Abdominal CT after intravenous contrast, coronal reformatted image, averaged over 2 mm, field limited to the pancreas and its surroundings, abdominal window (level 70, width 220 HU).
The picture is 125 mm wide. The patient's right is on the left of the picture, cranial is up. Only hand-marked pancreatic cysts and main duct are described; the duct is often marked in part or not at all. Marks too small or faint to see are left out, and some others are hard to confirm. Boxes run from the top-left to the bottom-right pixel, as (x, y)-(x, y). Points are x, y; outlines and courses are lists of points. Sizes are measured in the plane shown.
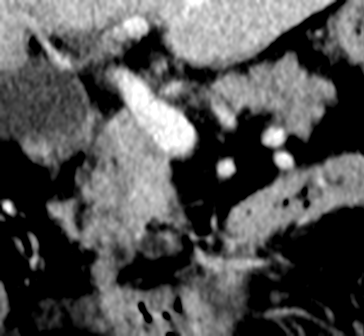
On this image: Pancreatic cystic lesion, about 14 x 9 mm in this plane. It measures about 5 HU. Cyst at (140, 220)-(165, 261).
Summary: Pancreatic cystic lesion, up to 14 mm.